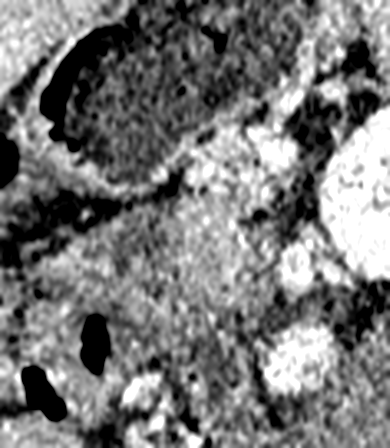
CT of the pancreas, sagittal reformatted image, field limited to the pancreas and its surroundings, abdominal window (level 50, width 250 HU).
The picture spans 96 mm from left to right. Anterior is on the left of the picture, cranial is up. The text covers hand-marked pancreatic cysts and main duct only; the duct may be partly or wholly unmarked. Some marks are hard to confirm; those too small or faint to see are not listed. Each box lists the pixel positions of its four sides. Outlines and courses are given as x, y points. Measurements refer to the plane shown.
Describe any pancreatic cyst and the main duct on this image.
No pancreatic cyst is seen on this plane. The main pancreatic duct is cut across, about 3 mm in diameter. Main duct: (234, 170).